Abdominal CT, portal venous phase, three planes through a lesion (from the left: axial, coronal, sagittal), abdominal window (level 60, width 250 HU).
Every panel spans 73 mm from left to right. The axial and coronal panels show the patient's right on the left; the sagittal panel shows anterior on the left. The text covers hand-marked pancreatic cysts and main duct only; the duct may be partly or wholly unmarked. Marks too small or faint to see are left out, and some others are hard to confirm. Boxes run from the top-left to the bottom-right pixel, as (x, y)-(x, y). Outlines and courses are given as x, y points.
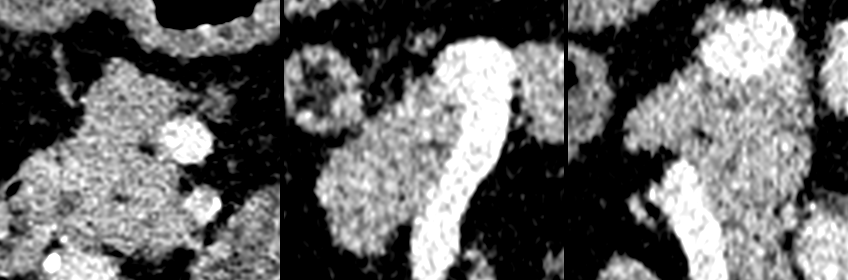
Findings: All three panels show a cyst in the pancreas. Here it spans about 4 mm from side to side, 5 mm from front to back and 5 mm from top to bottom. The main pancreatic duct is visible on the axial, coronal and sagittal panels, 2 to 4 mm in caliber. The lesion lies about 7 mm from the main pancreatic duct. Position of the cyst on the axial panel: (139, 137)-(154, 155). Cyst on the coronal panel: (429, 137)-(443, 155). Position of the cyst on the sagittal panel: (690, 125)-(710, 143).
Impression: 5 mm cyst in the pancreas.